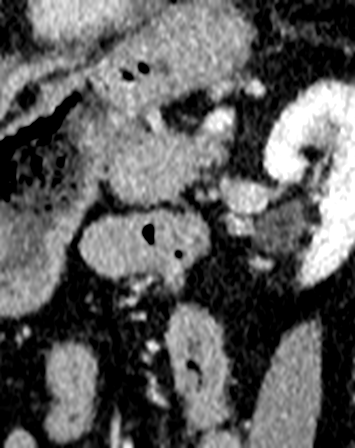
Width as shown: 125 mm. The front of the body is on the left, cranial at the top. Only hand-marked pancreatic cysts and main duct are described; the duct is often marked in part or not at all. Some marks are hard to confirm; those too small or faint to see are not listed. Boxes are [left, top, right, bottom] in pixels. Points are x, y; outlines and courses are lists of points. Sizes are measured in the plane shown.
Portal venous phase CT of the upper abdomen, sagittal reformat, 2 mm thick, field limited to the pancreas and its surroundings, window level 50, width 300 HU.
- Main duct: The main pancreatic duct meets this plane in two places, about 2 mm in diameter.
- Position: First duct segment: (129, 170). Second duct segment: (144, 170).
- Impression: Main duct up to about 2 mm wide where seen.